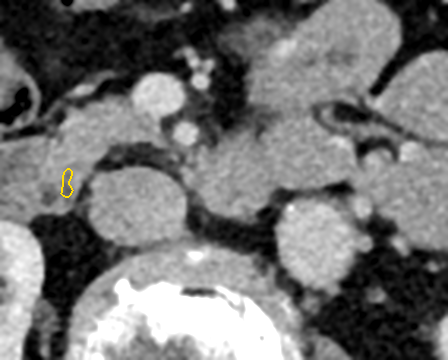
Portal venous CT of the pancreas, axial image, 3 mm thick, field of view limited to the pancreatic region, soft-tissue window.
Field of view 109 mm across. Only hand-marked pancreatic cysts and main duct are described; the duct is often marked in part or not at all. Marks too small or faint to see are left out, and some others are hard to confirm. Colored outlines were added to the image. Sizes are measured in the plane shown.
FINDINGS: The structure outlined in yellow is the main pancreatic duct. This slice does not pass through a cyst. The main pancreatic duct is cut across, about 3 mm wide.
Conclusion: Main pancreatic duct up to about 3 mm in this view.